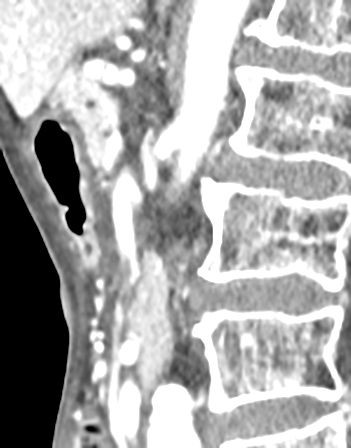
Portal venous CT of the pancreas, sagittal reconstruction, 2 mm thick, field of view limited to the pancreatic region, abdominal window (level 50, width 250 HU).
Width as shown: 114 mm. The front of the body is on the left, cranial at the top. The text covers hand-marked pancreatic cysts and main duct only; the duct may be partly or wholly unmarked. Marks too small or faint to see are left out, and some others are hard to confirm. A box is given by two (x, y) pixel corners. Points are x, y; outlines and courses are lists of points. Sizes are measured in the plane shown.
No pancreatic cyst is seen on this plane. The main pancreatic duct is cut across, about 3 mm in diameter. Position of the main duct: (90, 103).